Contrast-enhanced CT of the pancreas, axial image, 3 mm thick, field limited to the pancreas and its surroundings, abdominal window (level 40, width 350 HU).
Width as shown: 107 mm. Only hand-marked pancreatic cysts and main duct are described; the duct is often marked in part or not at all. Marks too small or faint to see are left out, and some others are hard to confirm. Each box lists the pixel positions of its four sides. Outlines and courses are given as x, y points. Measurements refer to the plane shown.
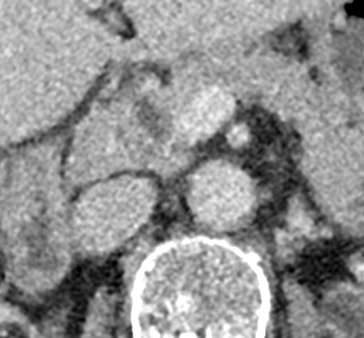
FINDINGS: Pancreatic cystic lesion, about 13 x 7 mm in this plane. Its attenuation is about 20 HU. The main pancreatic duct is cut across, about 2 mm wide. Outline of the cyst: (141, 98) (147, 99) (160, 111) (160, 122) (166, 125) (169, 130) (163, 136) (159, 138) (154, 137) (140, 124) (135, 103). Main duct at (322, 118).
IMPRESSION: Cystic lesion in the pancreas. Main duct up to about 2 mm wide where seen.